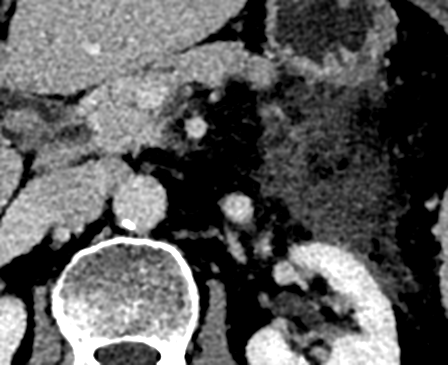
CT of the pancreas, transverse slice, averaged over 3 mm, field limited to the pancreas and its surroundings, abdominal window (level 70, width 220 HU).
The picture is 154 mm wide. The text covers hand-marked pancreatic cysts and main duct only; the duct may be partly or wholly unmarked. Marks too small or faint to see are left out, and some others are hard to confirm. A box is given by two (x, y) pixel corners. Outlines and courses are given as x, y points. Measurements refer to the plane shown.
Findings: This slice does not pass through a cyst. The main duct crosses this plane, about 3 mm in caliber. Main duct at (170, 69).
Summary: Main duct up to about 3 mm wide where seen.